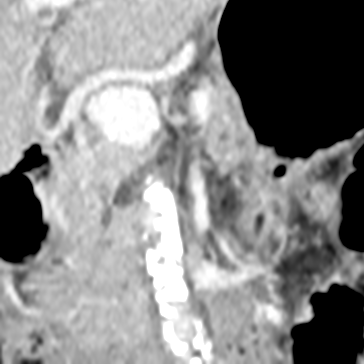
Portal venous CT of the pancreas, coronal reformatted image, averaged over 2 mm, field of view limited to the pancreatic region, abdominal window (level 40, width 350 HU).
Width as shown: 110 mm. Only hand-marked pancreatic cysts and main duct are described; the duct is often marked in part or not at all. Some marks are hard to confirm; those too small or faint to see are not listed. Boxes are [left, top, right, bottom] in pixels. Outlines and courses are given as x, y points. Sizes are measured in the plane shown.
Pancreatic cystic lesion, about 11 x 6 mm in this plane. The main pancreatic duct meets this plane in two places, about 3 mm in caliber. Position of the cyst: [114, 179, 138, 209]. First duct segment: (106, 214). Second duct segment at (223, 136).